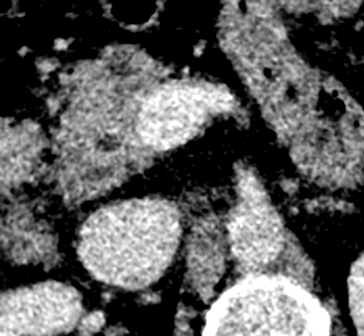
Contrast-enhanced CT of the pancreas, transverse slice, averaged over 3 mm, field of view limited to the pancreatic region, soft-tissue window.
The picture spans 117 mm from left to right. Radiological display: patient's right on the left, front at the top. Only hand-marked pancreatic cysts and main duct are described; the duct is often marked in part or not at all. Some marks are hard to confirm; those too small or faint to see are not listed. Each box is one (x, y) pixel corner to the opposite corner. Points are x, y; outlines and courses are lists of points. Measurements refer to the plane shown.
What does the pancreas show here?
There are two pancreatic cysts in view. They are listed from left to right on the picture. The first measures about 7 by 6 mm. The second measures about 10 by 8 mm. First cyst at (98, 134) to (118, 151). Position of the second cyst: (107, 53) to (136, 78).